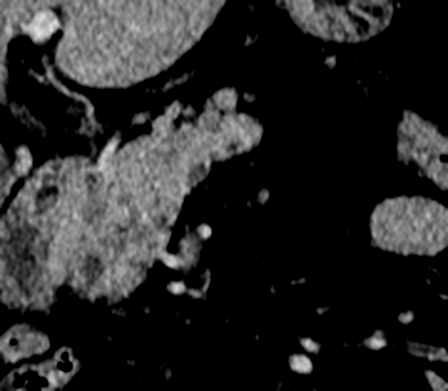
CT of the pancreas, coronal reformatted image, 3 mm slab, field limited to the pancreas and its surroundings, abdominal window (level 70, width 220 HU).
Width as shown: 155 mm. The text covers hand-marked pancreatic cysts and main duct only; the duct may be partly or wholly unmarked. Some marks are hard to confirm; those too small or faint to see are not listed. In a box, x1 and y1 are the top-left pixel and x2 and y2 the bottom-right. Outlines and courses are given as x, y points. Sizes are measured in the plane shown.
This plane shows two cysts in the pancreas. They are listed from left to right on the picture. The first measures about 10 by 8 mm. The second measures about 9 x 5 mm. The attenuation of the first is about 10 HU. The edge of the first cyst runs through 88,253 101,258 104,265 102,273 90,282 85,274 81,271 81,267 85,262 84,256. The edge of the second cyst runs through 198,162 202,162 205,173 202,177 190,183 188,178 190,171 192,167.